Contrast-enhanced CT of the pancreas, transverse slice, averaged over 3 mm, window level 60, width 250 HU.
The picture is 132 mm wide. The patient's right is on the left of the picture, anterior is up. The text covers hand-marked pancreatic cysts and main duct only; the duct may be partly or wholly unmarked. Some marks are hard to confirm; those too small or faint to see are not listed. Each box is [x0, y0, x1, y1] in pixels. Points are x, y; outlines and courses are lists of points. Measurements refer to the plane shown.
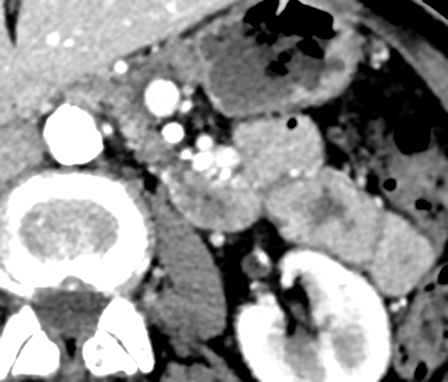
- Cysts: This slice does not pass through a cyst.
- Main duct: The main duct crosses this plane, about 3 mm in caliber.
- Position: Main duct at (104, 105).
- Impression: Main pancreatic duct up to about 3 mm in this view.